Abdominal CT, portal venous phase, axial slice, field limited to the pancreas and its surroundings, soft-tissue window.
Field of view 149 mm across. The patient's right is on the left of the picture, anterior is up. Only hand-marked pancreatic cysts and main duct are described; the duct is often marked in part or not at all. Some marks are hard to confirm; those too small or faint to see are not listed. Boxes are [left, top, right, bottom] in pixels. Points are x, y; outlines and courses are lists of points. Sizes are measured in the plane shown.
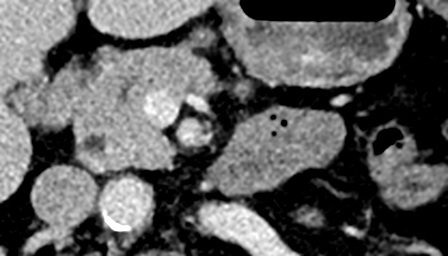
No pancreatic cyst is seen on this slice. The main pancreatic duct is cut across, about 3 mm in caliber. Main duct at (123, 94).